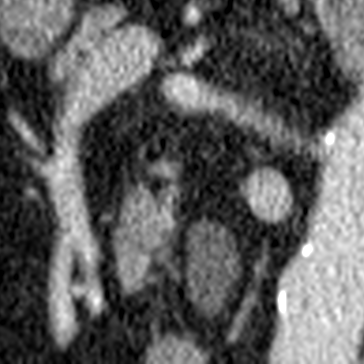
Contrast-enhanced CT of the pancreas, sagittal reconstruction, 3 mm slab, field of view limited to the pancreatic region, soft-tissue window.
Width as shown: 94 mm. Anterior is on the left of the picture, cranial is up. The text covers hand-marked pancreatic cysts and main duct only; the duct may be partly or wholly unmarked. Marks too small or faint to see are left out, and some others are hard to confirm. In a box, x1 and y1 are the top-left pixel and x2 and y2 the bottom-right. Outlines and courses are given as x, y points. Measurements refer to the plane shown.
On this image: This plane shows a cyst in the pancreas, about 2.6 x 1.5 cm. It measures about 10 HU. Outline of the cyst: 204,219 225,224 235,237 242,256 242,276 227,303 226,311 212,319 196,309 189,300 185,277 184,257 187,231 194,221.
Conclusion: Cyst in the pancreas.